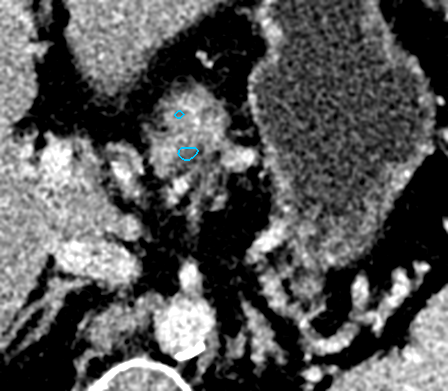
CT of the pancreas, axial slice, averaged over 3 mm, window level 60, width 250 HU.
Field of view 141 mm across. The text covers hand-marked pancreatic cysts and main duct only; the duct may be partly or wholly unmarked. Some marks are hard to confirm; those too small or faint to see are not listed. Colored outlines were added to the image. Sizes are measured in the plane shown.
{"outlines": "The structure outlined in blue is a cystic lesion of the pancreas.", "cysts": "There is a pancreatic cyst, measuring about 6 x 3 mm on this slice.", "impression": "Pancreatic cyst."}